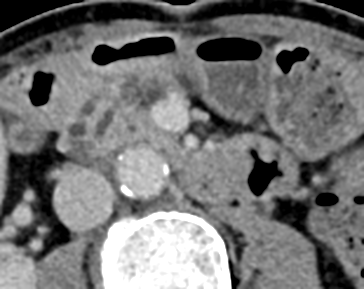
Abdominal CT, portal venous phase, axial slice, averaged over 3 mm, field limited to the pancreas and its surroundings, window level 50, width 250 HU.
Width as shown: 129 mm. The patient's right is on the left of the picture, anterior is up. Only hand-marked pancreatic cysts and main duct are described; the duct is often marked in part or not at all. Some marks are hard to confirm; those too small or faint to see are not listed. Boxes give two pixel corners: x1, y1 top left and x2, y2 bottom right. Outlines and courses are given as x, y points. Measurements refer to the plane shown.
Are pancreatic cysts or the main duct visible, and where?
There is a pancreatic cyst, measuring about 10 by 4 mm on this slice. The edge of the cyst runs through 156,87 161,89 161,95 146,106 140,107 140,104 148,99 149,92.